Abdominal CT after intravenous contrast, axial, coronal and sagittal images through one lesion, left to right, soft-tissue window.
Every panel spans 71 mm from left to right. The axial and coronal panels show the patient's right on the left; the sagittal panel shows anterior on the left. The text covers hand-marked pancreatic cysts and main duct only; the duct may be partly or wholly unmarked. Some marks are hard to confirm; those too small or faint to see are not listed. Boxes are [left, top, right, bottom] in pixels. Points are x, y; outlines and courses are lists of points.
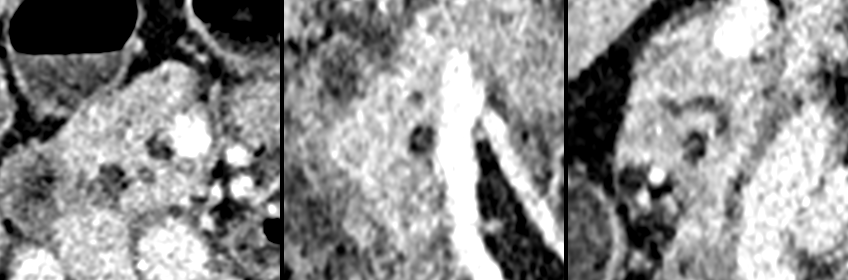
On this image: All three panels show a cyst in the pancreas. On these planes it measures about 7 mm transverse, 6 mm anteroposterior and 9 mm craniocaudal. The main duct can be seen on the coronal and sagittal panels, about 3 mm in diameter. At its closest the lesion is about 5 mm from the main duct. Cyst on the axial panel: [146, 136, 173, 159]. Position of the cyst on the coronal panel: [409, 124, 434, 158]. Cyst on the sagittal panel at [685, 130, 706, 164].
Summary: 9 mm cyst in the pancreas.